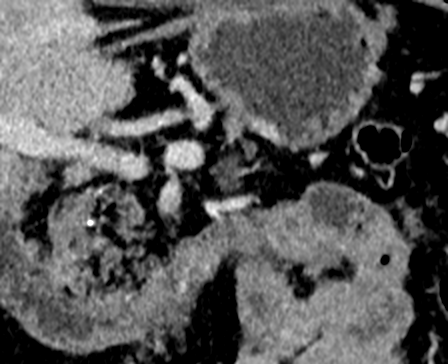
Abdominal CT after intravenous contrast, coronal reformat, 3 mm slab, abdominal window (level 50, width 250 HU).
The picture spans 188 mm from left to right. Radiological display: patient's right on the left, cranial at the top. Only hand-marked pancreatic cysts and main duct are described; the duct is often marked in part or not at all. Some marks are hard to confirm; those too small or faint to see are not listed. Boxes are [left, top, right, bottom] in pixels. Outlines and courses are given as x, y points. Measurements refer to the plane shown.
This plane shows a cyst in the pancreas, about 17 by 11 mm. Its attenuation is about 5 HU. The edge of the cyst runs through 230,154 233,154 239,160 238,165 242,168 242,170 236,174 236,177 241,183 233,192 226,193 219,186 219,182 216,178 216,175 219,170 217,165 219,158.